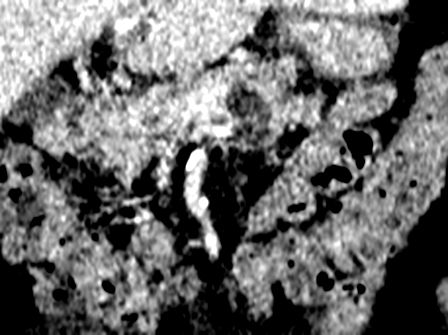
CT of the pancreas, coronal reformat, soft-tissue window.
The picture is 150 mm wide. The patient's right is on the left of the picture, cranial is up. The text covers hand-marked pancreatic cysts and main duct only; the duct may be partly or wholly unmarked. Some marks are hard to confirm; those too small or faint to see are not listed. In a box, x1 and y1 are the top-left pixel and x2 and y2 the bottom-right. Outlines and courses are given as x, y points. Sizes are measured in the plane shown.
- Cysts: There are three pancreatic cystic lesions in view. They are listed from left to right on the picture. The first is about 9 x 6 mm. The second measures about 23 x 16 mm. The third measures about 3 mm.
- Measurements: The attenuation of the second is about 20 HU. The third comes within 1 mm of the main duct here.
- Main duct: The main pancreatic duct meets this plane in two places, about 2 mm in caliber.
- Position: Outline of the first cyst: 92,139 97,141 102,150 102,154 93,157 86,153 77,151 77,147 82,146. The edge of the second cyst runs through 234,79 242,81 248,86 254,87 257,93 270,108 271,118 268,123 268,139 261,140 253,144 231,138 234,128 239,121 231,114 226,105 229,87. Third cyst: (287, 92). Position of the first duct segment: (150, 121). Second duct segment at (281, 99).
- Impression: Three cystic lesions of the pancreas on this image. Main duct up to about 2 mm wide where seen.